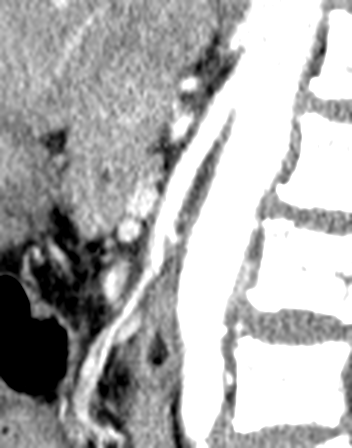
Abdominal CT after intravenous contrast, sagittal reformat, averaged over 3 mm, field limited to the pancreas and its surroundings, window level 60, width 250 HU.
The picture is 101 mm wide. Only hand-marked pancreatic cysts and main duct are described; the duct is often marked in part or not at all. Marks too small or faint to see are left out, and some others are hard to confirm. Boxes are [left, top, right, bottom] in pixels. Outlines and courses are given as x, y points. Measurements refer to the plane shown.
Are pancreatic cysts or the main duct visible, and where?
The main duct crosses this plane, about 3 mm wide. Main duct: (103, 174).